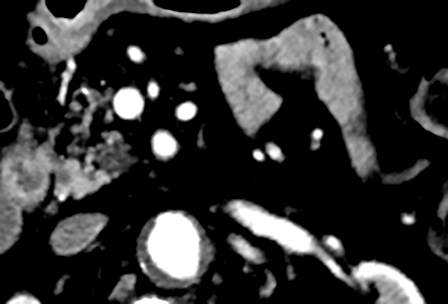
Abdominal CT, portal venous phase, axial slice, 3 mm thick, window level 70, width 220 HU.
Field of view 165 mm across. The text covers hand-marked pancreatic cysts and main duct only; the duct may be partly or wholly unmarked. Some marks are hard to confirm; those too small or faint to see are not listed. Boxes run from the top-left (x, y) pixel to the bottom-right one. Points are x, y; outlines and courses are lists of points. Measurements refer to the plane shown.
Description: There is a pancreatic cyst, measuring about 13 by 9 mm on this slice. It measures about 20 HU. The edge of the cyst runs through 123,147 128,148 135,157 134,164 128,170 122,171 115,168 110,168 101,163 102,154 115,151.
Impression: Cyst in the pancreas.